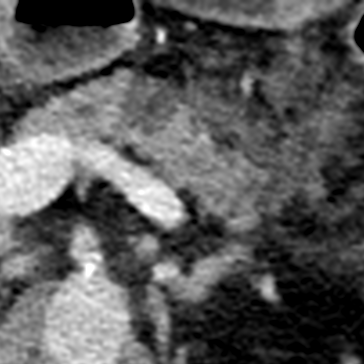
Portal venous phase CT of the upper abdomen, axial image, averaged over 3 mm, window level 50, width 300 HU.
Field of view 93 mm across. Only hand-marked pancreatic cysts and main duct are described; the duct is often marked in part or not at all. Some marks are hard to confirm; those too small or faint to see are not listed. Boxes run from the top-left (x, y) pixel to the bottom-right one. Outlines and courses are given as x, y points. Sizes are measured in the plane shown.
A cystic lesion is seen in the pancreas; it measures about 1.5 x 1.4 cm here. Its attenuation is about 20 HU. The main duct crosses this plane, about 4 mm wide. Position of the cyst: (121, 76) to (176, 133). Main duct at (87, 110).